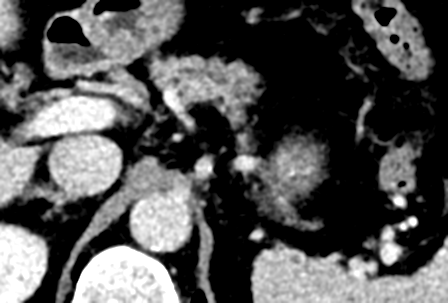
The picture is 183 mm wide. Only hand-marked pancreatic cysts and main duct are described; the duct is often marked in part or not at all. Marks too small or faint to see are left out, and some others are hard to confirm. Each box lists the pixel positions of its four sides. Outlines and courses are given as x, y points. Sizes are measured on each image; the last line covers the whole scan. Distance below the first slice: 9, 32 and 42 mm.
Portal venous CT of the pancreas, series of 4 axial images, cranial to caudal, soft-tissue window.
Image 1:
This slice does not pass through a cyst. The main pancreatic duct runs in this plane for about 20 mm, about 3 mm in caliber. The main duct runs through (184, 69) (206, 73) (224, 81).
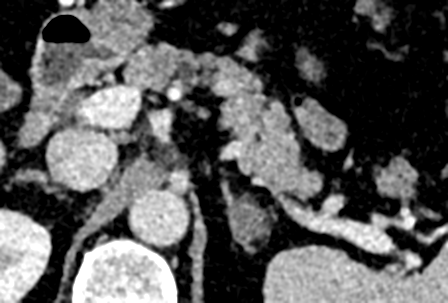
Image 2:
A cystic lesion is seen in the pancreas; it measures about 5 mm here. The main pancreatic duct meets this plane in two places, about 3 mm wide. Cyst: (257, 136). First duct segment: (155, 63). The second duct segment runs through (258, 117) (263, 129).
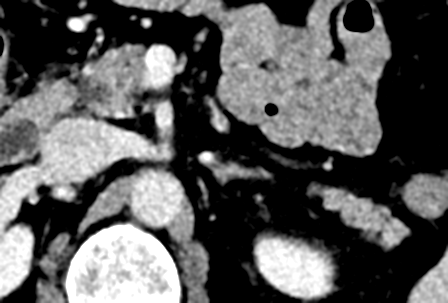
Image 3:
Pancreatic cystic lesion, about 16 by 10 mm in this plane. It measures about 15 HU, against about 80 HU in the tissue around it. The main duct crosses this plane, about 3 mm wide. Cyst at left=76, top=75, right=113, bottom=103. Main duct: (119, 84).
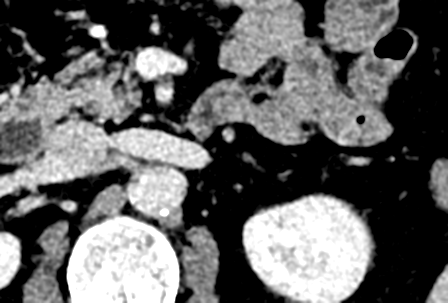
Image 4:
This slice does not pass through a cyst. The main duct crosses this plane, about 3 mm in caliber. Position of the main duct: (129, 105).
Summary: Two cystic lesions of the pancreas, the largest 20 mm. The main duct measures up to about 4 mm.